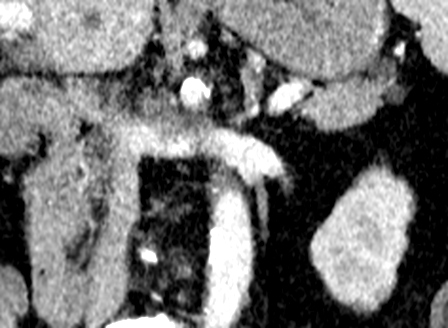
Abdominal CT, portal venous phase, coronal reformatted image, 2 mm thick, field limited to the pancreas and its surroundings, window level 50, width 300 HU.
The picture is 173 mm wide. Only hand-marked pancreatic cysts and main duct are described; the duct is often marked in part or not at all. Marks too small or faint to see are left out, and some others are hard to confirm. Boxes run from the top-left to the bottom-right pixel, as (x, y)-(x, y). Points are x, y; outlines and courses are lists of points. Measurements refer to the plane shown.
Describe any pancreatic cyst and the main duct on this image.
A cyst is seen in the pancreas; it measures about 10 x 7 mm here. Outline of the cyst: (375, 59) (383, 60) (389, 63) (390, 69) (393, 73) (389, 78) (386, 79) (380, 76) (376, 77) (370, 73) (370, 65).